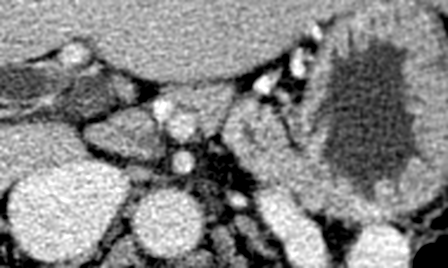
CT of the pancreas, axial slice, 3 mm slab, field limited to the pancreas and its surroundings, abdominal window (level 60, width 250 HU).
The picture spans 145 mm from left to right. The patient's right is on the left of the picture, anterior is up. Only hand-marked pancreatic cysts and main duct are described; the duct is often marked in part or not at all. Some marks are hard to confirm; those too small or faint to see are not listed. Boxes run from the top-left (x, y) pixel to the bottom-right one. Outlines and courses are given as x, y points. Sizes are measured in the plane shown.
On this image: No pancreatic cyst is seen on this slice. The main duct crosses this plane, about 3 mm in diameter. Main duct at (248, 133).
Conclusion: Main pancreatic duct up to about 3 mm in this view.